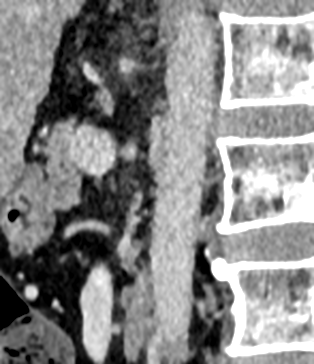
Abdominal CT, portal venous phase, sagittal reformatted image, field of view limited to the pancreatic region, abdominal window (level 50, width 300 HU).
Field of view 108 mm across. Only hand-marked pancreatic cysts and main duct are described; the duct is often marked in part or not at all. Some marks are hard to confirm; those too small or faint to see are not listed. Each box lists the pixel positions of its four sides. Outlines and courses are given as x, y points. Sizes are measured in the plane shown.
Description: Pancreatic cystic lesion, about 3 mm in this plane. Position of the cyst: (61, 163).
Conclusion: 3 mm cystic lesion in the pancreas.